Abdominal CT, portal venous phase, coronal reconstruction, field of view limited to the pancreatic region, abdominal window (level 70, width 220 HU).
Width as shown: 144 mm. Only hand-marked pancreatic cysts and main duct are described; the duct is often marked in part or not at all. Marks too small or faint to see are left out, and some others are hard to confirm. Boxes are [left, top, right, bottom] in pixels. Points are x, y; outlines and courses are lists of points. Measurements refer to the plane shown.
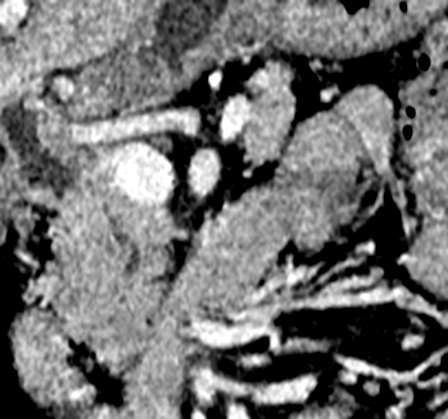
Description: No pancreatic cyst is seen on this plane. The main pancreatic duct meets this plane in two places, about 3 mm in caliber. The first duct segment runs through 113,222 122,243. Second duct segment: (274, 105).
Summary: Main pancreatic duct up to about 3 mm in this view.